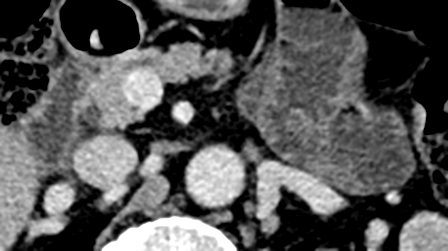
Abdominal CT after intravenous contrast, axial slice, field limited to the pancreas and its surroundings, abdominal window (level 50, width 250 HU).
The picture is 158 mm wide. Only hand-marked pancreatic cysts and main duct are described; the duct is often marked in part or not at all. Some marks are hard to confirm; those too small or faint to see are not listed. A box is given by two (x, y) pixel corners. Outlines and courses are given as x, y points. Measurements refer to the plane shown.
FINDINGS: This slice does not pass through a cyst. The main pancreatic duct runs in this plane for about 11 mm, about 3 mm wide. Course of the main duct: (128, 66) (149, 61).
Conclusion: Main pancreatic duct up to about 3 mm in this view.